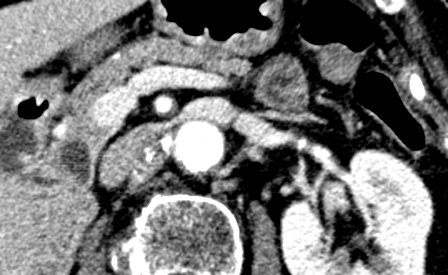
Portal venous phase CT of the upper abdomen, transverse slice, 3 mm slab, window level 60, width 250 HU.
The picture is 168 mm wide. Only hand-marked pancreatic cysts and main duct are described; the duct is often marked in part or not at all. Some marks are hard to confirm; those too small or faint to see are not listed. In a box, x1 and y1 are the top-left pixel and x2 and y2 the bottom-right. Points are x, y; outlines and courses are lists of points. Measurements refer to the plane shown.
{"cysts": "No pancreatic cyst is seen on this slice.", "main duct": "The main pancreatic duct is cut across, about 2 mm in diameter.", "position": "Main duct at (92, 88).", "impression": "Main duct up to about 2 mm wide where seen."}